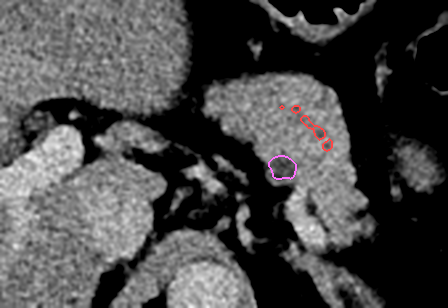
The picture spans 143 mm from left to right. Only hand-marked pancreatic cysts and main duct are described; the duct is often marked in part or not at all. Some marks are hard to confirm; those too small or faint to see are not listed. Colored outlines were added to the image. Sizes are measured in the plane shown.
CT of the pancreas, transverse slice, 3 mm slab, field of view limited to the pancreatic region, window level 70, width 220 HU.
The pink outline marks a pancreatic cyst. The structure outlined in red is the main pancreatic duct. This slice shows a cyst in the pancreas, about 9 x 7 mm. Its attenuation is about 20 HU. The main duct is cut in two separate segments on this slice, about 2 mm in diameter.